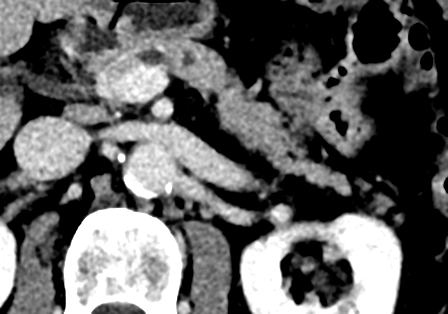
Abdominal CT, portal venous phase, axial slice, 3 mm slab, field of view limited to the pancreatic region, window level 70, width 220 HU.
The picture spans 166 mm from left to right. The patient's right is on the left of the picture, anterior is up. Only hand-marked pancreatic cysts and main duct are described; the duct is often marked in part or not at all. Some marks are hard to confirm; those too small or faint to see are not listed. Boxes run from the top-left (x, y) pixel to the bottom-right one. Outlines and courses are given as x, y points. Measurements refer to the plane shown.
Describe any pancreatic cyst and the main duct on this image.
There is a pancreatic cystic lesion, measuring about 5 mm on this slice. The main duct crosses this plane, about 5 mm wide. Cyst at (182, 52) to (193, 65). Position of the main duct: (153, 56).